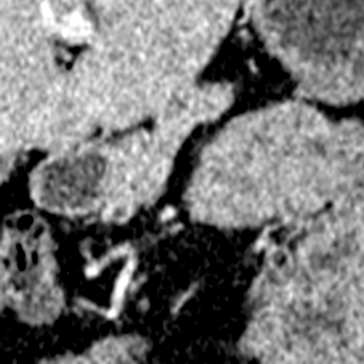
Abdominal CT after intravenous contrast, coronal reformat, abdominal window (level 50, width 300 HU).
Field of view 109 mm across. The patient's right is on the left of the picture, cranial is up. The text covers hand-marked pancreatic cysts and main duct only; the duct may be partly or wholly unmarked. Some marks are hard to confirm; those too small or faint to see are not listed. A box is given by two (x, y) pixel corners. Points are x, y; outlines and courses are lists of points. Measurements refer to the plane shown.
- Cysts: This plane shows a cyst in the pancreas, about 4 mm.
- Position: Cyst at (117, 213).
- Impression: Cyst in the pancreas.